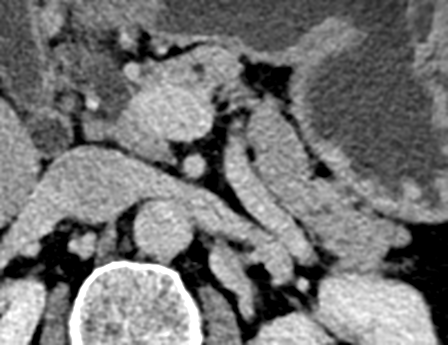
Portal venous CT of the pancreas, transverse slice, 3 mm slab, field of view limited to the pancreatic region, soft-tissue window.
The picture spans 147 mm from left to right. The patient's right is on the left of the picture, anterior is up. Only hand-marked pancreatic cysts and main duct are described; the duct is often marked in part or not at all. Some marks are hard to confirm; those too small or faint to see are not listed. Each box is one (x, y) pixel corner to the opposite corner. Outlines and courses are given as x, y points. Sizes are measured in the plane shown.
On this image: This slice does not pass through a cyst. The main pancreatic duct meets this plane in two places, about 4 mm in caliber. Position of the first duct segment: (197, 68). Second duct segment: (325, 209).
Summary: Main pancreatic duct up to about 4 mm in this view.